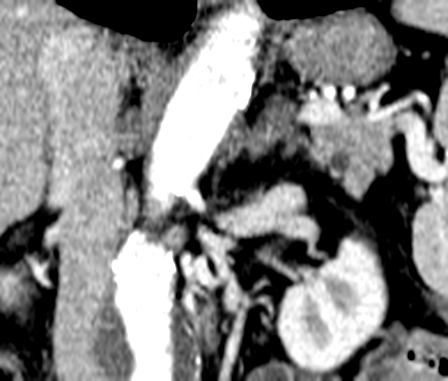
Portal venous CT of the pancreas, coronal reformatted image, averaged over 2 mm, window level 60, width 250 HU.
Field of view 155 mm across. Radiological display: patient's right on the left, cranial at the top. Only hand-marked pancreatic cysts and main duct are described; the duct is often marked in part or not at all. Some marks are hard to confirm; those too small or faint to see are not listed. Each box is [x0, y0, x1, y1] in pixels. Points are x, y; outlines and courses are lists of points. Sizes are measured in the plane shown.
On this image: Pancreatic cystic lesion, about 9 x 6 mm in this plane. It measures about 15 HU. The edge of the cyst runs through 342,150 345,150 348,153 349,159 347,168 341,174 332,165 331,158 335,153.
IMPRESSION: Cystic lesion in the pancreas.